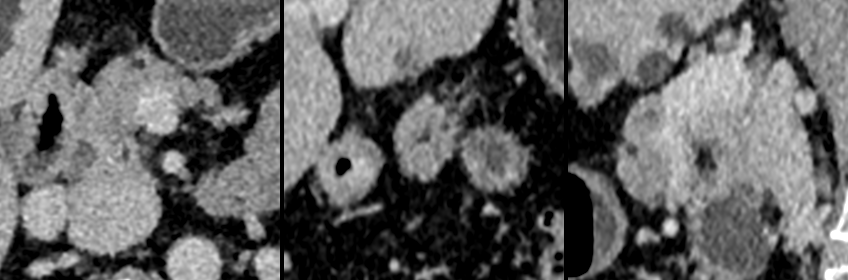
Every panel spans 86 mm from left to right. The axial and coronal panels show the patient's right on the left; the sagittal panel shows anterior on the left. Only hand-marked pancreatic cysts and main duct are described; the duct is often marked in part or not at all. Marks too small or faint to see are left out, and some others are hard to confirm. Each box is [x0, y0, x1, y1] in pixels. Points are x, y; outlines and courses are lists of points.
CT of the pancreas, three planes through a lesion (from the left: axial, coronal, sagittal), window level 50, width 300 HU.
Findings: Pancreatic cystic lesion, seen in three planes. Here it spans about 4 mm from side to side, 4 mm from front to back and 6 mm from top to bottom. The panels also cut one other cystic lesion. The main duct can be seen on the axial and sagittal panels, about 3 mm in caliber. At its closest the lesion is about 9 mm from the main duct. Cyst on the axial panel: (138, 63). Position of the cyst on the coronal panel: [417, 126, 430, 145]. Cyst on the sagittal panel at [625, 143, 637, 159].
Conclusion: 6 mm cystic lesion in the pancreas.